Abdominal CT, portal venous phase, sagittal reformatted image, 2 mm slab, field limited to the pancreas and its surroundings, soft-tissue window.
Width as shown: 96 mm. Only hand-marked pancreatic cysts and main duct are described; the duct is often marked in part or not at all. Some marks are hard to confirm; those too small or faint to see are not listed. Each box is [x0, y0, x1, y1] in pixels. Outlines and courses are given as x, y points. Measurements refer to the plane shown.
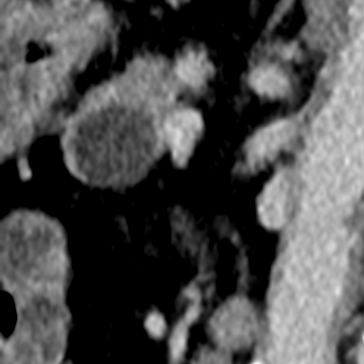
On this image: This plane shows a cyst in the pancreas, about 2.4 x 2.3 cm. Its attenuation is about 5 HU. Position of the cyst: [71, 104, 157, 190].
Summary: Pancreatic cyst.